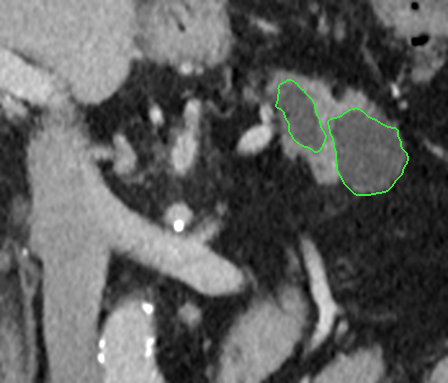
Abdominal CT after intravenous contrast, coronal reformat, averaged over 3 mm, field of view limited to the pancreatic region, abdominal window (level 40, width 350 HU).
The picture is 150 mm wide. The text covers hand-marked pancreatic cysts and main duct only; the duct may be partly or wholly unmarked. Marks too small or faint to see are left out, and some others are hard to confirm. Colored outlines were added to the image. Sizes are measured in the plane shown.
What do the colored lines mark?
The structures outlined in green are cystic lesions of the pancreas. Two pancreatic cysts are seen on this plane. From left to right on the picture: The first is about 25 by 10 mm. The second is about 3.0 x 2.4 cm. The first and second are under 3 mm apart and together measure about 50 x 25 mm. The first measures about 0 HU. The attenuation of the second is about 0 HU.